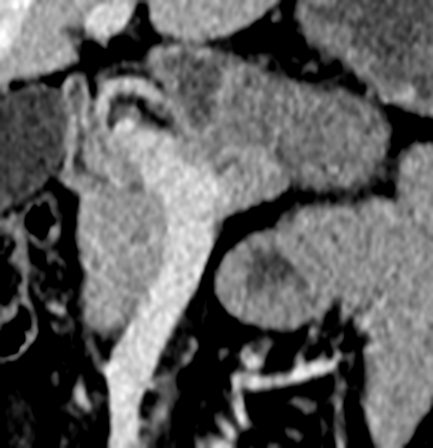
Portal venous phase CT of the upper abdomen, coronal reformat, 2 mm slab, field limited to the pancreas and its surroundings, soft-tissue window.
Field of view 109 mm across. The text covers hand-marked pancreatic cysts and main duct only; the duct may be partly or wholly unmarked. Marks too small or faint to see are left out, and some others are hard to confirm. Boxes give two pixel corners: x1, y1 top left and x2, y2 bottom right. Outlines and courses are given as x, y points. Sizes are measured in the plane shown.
The main duct is cut in two separate segments on this plane, about 2 mm in caliber. First duct segment at (132, 187). Second duct segment: (223, 166).